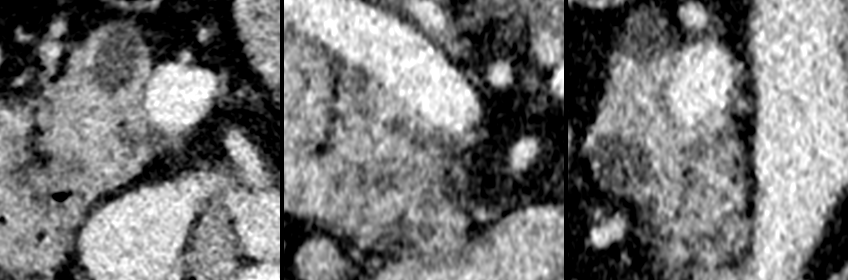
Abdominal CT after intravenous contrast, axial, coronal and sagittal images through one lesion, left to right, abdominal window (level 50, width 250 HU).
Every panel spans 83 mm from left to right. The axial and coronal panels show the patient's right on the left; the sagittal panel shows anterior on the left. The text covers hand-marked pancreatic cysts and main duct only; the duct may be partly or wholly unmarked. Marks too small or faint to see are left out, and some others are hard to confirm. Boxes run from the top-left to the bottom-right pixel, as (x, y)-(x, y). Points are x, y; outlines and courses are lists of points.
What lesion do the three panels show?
All three panels show a cystic lesion in the pancreas. Here it spans about 6 mm from side to side, 9 mm from front to back and 4 mm from top to bottom. The panels also cut four other cystic lesions. Outline of the cyst on the axial panel: (122, 121) (126, 123) (126, 130) (129, 133) (141, 137) (141, 140) (134, 150) (121, 139) (123, 131) (120, 123). Position of the cyst on the coronal panel: (413, 135)-(434, 147). Cyst on the sagittal panel: (683, 145)-(705, 156).